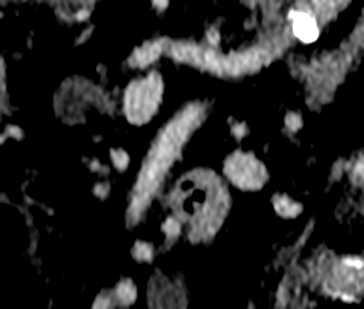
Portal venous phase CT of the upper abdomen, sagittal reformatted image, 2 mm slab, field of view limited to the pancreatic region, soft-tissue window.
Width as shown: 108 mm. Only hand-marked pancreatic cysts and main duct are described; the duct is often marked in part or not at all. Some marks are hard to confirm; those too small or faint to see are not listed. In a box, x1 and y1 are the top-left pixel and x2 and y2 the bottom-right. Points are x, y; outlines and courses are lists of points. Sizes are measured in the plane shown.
There are two pancreatic cysts in view. From left to right on the picture: The first is about 1.2 x 1.0 cm. The second measures about 13 by 12 mm. The picture's edge cuts through the second. The attenuation of the first is about -5 HU. Outline of the first cyst: 61,83 70,85 85,97 88,103 88,110 82,118 65,119 55,113 54,108 56,101 52,92. The edge of the second cyst runs through 154,279 182,280 185,287 183,308 151,308 155,295 152,288 152,281.